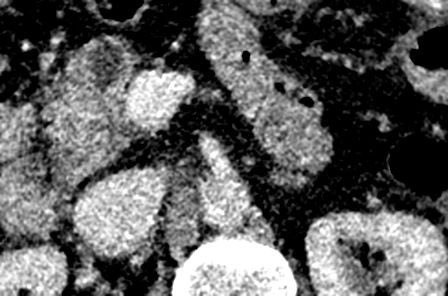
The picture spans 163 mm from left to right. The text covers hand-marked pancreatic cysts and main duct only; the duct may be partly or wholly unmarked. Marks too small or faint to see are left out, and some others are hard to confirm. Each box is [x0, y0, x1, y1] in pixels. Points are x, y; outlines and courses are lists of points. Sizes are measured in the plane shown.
Abdominal CT after intravenous contrast, axial slice, field of view limited to the pancreatic region, abdominal window (level 60, width 250 HU).
This slice shows a cyst in the pancreas, about 19 x 13 mm. It measures about 5 HU. Outline of the cyst: 104,41 108,41 120,49 122,63 119,67 122,72 113,84 108,86 105,90 101,91 91,81 93,75 87,68 89,63 87,55 91,50.